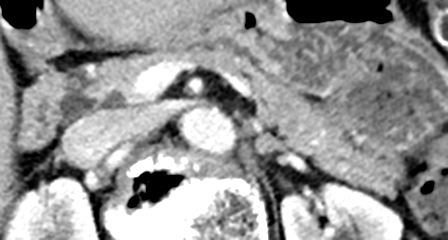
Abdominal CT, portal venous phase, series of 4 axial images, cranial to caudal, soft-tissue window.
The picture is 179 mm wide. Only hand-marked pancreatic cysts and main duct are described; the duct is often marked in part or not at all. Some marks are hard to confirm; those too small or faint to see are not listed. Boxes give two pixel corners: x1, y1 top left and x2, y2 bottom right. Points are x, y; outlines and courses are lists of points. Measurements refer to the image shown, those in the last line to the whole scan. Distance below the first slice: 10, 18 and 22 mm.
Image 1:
A cystic lesion is seen in the pancreas; it measures about 9 by 6 mm here. The main duct crosses this plane, about 2 mm in caliber. Position of the cyst: x1=102 y1=92 x2=124 y2=107. Main duct at (341, 158).
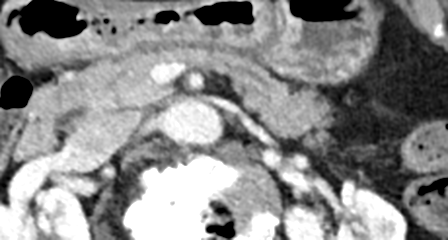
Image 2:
This slice does not pass through a cyst. The main duct is cut in two separate segments on this slice, about 3 mm in caliber. First duct segment: (226, 64). Course of the second duct segment: 247,71 263,83.
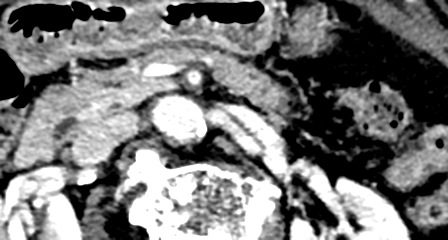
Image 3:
The main duct crosses this plane, about 3 mm in diameter. Main duct: (252, 77).
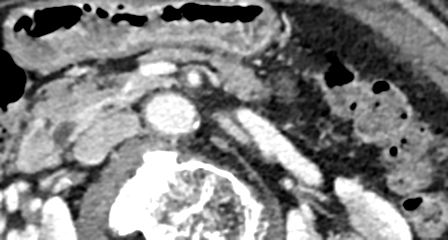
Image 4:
A cystic lesion is seen in the pancreas; it measures about 4 mm here. Position of the cyst: (48, 123).
Conclusion: Largest pancreatic cystic lesion up to 12 mm. The main duct measures up to about 3 mm.